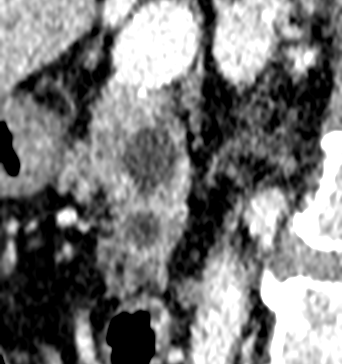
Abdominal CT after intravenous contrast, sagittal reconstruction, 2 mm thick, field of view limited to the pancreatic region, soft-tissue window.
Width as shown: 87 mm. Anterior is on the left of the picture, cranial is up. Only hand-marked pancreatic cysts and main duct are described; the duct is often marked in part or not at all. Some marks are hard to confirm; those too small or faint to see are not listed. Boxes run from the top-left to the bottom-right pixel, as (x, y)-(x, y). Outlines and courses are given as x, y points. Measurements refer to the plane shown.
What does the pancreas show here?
A cystic lesion is seen in the pancreas; it measures about 18 by 15 mm here. It measures about 10 HU, against about 80 HU in the tissue around it. Cyst at (119, 132)-(177, 196).